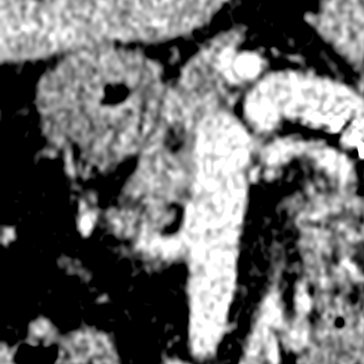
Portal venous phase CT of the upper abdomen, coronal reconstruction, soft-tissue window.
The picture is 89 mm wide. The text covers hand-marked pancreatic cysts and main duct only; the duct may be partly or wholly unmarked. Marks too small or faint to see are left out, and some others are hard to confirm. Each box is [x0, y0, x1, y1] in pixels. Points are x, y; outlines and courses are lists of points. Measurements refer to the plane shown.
{"cysts": "There is a pancreatic cyst, measuring about 8 by 7 mm on this plane.", "measurements": "It measures about -5 HU, against about 100 HU in the tissue around it. The distance from it to the main pancreatic duct is about 8 mm.", "main duct": "The main pancreatic duct is cut across, about 2 mm wide.", "position": "Cyst: [165, 121, 193, 154]. Main duct at (199, 85).", "impression": "Cyst in the pancreas. Main pancreatic duct up to about 2 mm in this view."}